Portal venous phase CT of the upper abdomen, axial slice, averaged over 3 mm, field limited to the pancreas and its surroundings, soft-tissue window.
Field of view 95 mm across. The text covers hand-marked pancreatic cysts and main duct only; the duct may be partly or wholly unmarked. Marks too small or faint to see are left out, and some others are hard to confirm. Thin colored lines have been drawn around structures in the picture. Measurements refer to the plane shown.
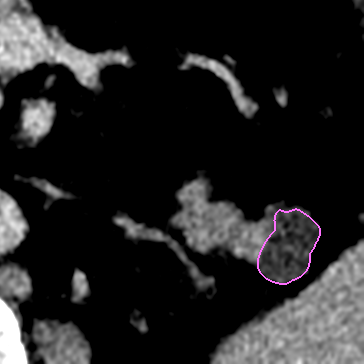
On this image: The structure outlined in pink is a cystic lesion of the pancreas. Pancreatic cystic lesion, about 20 by 13 mm in this plane. It measures about 5 HU.
Impression: 20 mm cystic lesion in the pancreas.